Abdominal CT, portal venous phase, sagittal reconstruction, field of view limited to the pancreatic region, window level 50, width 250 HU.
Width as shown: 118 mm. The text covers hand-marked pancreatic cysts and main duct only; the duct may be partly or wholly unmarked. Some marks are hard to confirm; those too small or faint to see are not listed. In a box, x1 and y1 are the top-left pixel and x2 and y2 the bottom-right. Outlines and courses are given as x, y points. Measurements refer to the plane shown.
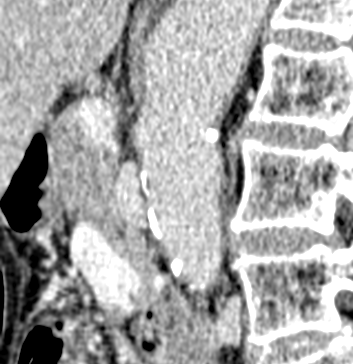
There is a pancreatic cystic lesion, measuring about 4 mm on this plane. Position of the cyst: (121, 234).